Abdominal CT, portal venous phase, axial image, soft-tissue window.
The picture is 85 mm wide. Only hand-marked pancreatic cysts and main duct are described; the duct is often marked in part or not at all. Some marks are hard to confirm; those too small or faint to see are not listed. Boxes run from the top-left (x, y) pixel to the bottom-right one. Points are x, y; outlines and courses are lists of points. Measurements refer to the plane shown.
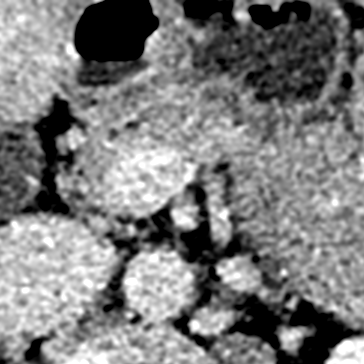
Findings: The main duct crosses this plane, about 2 mm wide. Position of the main duct: (129, 125).
Conclusion: Main duct up to about 2 mm wide where seen.